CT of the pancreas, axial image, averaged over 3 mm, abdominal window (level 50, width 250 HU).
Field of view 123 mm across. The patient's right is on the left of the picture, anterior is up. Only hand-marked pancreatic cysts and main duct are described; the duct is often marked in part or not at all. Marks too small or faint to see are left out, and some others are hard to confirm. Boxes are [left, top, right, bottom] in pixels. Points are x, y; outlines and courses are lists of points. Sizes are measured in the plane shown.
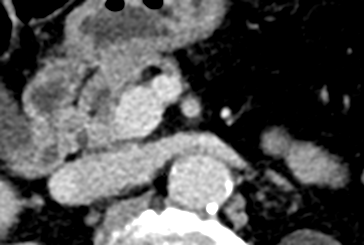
Findings: Pancreatic cystic lesion, about 7 by 6 mm in this plane. Cyst: [93, 88, 110, 107].
Impression: Pancreatic cystic lesion.